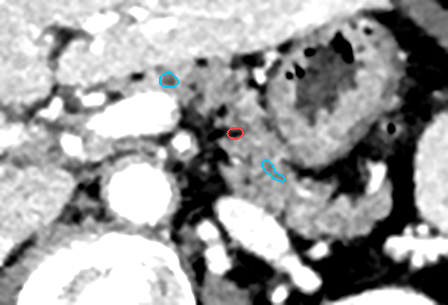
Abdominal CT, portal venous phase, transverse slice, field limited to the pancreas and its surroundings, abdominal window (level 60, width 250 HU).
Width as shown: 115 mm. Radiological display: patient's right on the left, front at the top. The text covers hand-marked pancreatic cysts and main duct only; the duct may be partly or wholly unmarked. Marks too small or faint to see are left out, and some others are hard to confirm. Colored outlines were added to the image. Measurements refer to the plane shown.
Findings: The red outline marks a pancreatic cyst. The blue outline marks the main pancreatic duct. Pancreatic cystic lesion, about 4 mm in this plane. The main duct is cut in two separate segments on this slice, about 3 mm in diameter.
IMPRESSION: Pancreatic cystic lesion. Main pancreatic duct up to about 3 mm in this view.